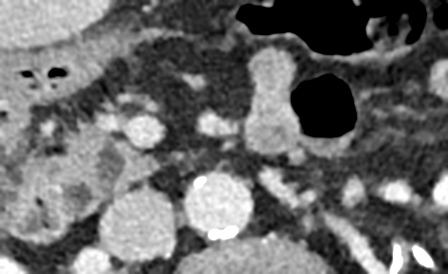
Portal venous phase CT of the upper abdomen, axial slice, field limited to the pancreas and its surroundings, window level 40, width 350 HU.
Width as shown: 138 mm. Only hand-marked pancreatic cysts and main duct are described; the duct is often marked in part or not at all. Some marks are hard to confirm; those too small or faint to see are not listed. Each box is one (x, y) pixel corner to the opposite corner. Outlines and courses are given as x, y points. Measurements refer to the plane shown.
{"cysts": "A cystic lesion is seen in the pancreas; it measures about 12 x 9 mm here.", "measurements": "It measures about 20 HU.", "position": "The edge of the cyst runs through 109,142 113,145 124,162 121,172 111,181 103,179 96,170 96,164 98,161 97,154.", "impression": "Cystic lesion in the pancreas."}